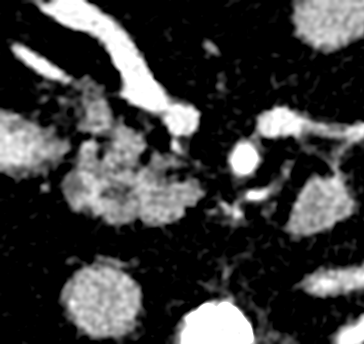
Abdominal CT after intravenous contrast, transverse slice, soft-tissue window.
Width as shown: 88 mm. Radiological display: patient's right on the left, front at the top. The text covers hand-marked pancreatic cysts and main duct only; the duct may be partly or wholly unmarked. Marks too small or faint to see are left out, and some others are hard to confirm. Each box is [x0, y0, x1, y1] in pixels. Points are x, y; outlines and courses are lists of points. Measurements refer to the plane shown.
Findings: A cyst is seen in the pancreas; it measures about 8 by 5 mm here. Position of the cyst: [103, 181, 134, 204].
IMPRESSION: Pancreatic cyst.